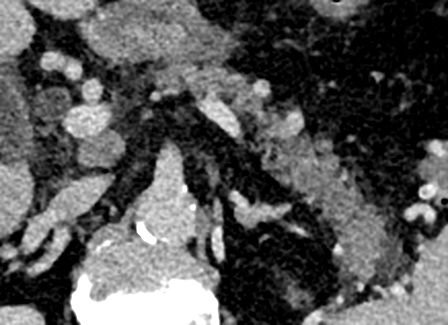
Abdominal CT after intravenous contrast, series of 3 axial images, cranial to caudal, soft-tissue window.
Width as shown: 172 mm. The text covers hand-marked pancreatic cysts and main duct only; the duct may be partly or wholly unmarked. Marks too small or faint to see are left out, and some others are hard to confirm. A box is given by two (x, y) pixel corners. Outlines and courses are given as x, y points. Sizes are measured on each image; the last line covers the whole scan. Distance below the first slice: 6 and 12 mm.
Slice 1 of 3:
This slice shows a cyst in the pancreas, about 9 mm. Position of the cyst: (372, 255)-(393, 276).
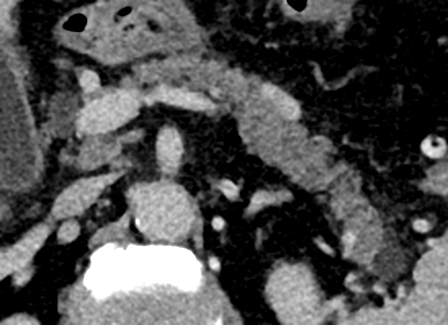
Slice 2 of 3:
A cyst is seen in the pancreas; it measures about 14 x 12 mm here. Cyst: (373, 248)-(405, 278).
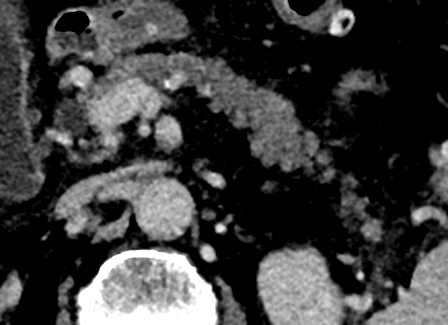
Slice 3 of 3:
This slice shows a cyst in the pancreas, about 9 x 4 mm. Position of the cyst: (374, 257)-(396, 267).
Conclusion: One cyst in the pancreas, 18 mm.